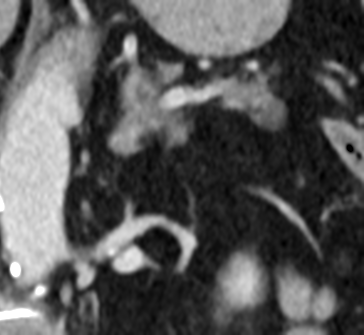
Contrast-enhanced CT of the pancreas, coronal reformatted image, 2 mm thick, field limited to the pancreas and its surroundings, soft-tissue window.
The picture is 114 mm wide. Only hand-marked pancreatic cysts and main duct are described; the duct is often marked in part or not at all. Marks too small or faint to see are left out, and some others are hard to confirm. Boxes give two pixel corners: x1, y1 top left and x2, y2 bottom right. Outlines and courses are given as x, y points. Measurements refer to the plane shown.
FINDINGS: There is a pancreatic cyst, measuring about 9 x 8 mm on this plane. Its attenuation is about 10 HU. The edge of the cyst runs through 267,98 276,98 280,100 286,109 280,122 276,124 267,122 261,116 264,101.
IMPRESSION: Pancreatic cyst.